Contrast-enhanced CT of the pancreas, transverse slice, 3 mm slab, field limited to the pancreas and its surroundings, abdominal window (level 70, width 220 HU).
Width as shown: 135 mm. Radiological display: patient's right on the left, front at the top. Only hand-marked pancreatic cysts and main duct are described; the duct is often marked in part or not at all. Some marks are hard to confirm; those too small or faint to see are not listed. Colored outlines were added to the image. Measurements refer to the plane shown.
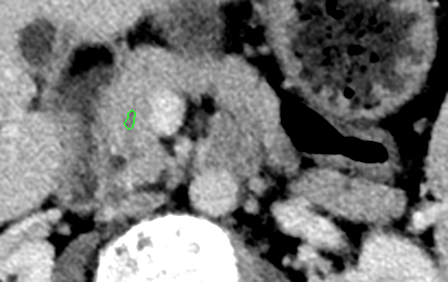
The green outline marks the main pancreatic duct. The main pancreatic duct is cut across, about 2 mm wide.